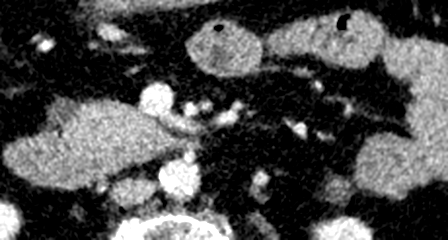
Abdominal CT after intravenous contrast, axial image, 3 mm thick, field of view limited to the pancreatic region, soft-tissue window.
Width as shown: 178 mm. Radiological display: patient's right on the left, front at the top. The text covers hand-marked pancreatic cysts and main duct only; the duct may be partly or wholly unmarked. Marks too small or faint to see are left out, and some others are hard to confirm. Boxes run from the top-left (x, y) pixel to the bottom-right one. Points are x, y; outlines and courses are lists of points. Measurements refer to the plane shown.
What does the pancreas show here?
A cyst is seen in the pancreas; it measures about 8 mm here. Cyst at (57, 104) to (75, 122).